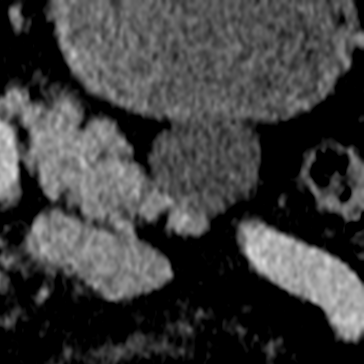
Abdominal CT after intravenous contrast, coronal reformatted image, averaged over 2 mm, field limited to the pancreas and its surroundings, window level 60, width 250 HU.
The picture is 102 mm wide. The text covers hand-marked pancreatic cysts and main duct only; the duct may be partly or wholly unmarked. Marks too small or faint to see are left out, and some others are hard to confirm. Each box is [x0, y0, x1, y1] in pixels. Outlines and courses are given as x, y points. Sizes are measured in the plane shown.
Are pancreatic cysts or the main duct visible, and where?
There is a pancreatic cyst, measuring about 3.2 x 2.8 cm on this plane. It measures about 5 HU. The edge of the cyst runs through 211,116 232,124 243,125 255,135 260,151 258,173 250,190 247,193 228,199 223,204 220,212 196,215 187,211 187,204 183,200 170,198 154,187 156,176 151,167 150,154 157,135 165,131 175,122 187,118.